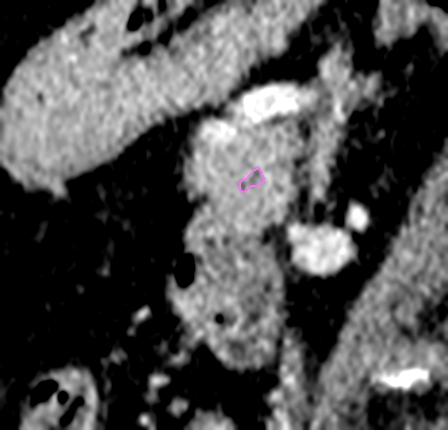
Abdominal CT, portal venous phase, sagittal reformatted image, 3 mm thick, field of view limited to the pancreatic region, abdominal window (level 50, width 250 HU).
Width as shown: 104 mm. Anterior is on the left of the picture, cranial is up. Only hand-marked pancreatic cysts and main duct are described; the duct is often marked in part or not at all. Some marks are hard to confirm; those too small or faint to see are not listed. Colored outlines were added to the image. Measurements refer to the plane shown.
Description: The structure outlined in pink is the main pancreatic duct. No pancreatic cyst is seen on this plane. The main duct crosses this plane, about 3 mm in diameter.
IMPRESSION: Main pancreatic duct up to about 3 mm in this view.